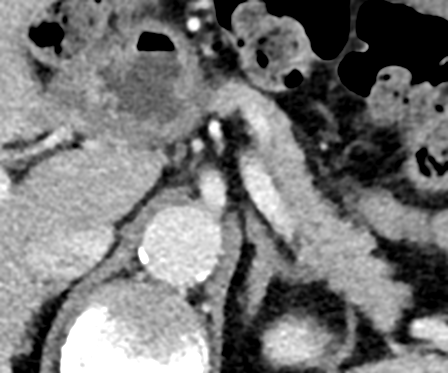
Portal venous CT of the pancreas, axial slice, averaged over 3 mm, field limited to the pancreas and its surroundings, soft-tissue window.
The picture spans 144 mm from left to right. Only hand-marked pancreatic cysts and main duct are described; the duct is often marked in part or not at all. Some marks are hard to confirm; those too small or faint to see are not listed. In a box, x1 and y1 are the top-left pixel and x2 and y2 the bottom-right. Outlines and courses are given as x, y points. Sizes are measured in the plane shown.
- Cysts: No pancreatic cyst is seen on this slice.
- Main duct: The main duct is cut in two separate segments on this slice, about 2 mm in caliber.
- Position: First duct segment at (316, 225). Second duct segment at (343, 252).
- Impression: Main pancreatic duct up to about 2 mm in this view.